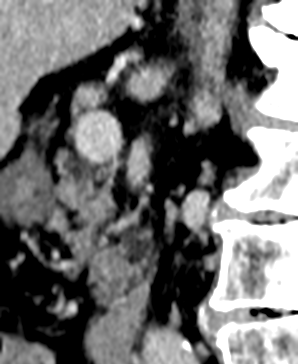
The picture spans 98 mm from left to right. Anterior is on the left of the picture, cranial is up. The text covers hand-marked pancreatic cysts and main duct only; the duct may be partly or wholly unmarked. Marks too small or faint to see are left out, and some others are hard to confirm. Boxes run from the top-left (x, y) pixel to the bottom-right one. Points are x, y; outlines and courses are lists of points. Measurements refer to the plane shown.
Portal venous CT of the pancreas, sagittal reformat, 2 mm slab, field limited to the pancreas and its surroundings, window level 70, width 220 HU.
There is a pancreatic cyst, measuring about 14 by 8 mm on this plane. It measures about 30 HU. Position of the cyst: (65, 154) to (102, 181).